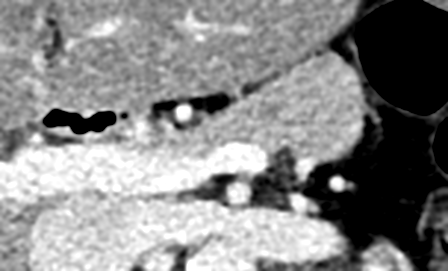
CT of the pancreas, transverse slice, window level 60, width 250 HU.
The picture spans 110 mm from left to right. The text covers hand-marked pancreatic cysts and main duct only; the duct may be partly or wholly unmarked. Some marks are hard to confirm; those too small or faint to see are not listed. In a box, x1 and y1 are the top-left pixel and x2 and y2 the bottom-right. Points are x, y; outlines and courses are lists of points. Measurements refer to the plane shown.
On this image: No pancreatic cyst is seen on this slice. The main duct crosses this plane, about 2 mm in diameter. Main duct at (271, 109).
IMPRESSION: Main pancreatic duct up to about 2 mm in this view.